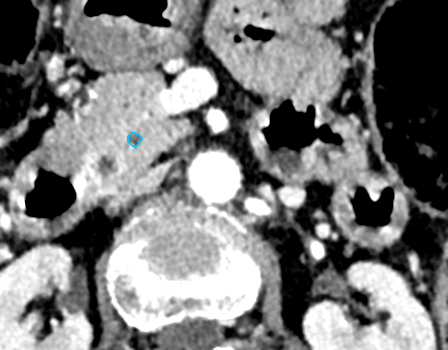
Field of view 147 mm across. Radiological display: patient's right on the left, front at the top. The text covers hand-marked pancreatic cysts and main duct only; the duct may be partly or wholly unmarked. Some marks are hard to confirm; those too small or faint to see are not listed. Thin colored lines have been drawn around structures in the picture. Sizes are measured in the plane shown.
Portal venous CT of the pancreas, transverse slice, field of view limited to the pancreatic region, abdominal window (level 50, width 250 HU).
The structure outlined in blue is the main pancreatic duct. No pancreatic cyst is seen on this slice. The main pancreatic duct is cut across, about 3 mm in diameter.